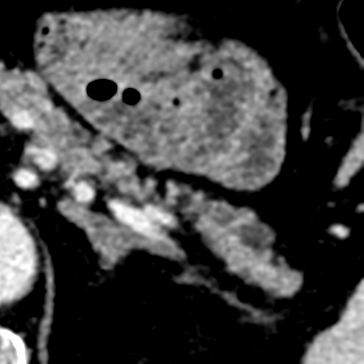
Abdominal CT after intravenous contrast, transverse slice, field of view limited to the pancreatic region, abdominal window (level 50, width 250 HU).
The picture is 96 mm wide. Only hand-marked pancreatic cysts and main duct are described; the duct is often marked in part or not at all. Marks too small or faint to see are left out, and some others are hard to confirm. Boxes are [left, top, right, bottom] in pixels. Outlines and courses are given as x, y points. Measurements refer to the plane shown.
{"cysts": "This slice shows a cyst in the pancreas, about 11 by 8 mm.", "measurements": "Its attenuation is about 5 HU.", "position": "Outline of the cyst: 253,221 269,226 274,233 274,242 264,253 254,251 240,242 234,235 235,228.", "impression": "Pancreatic cyst."}